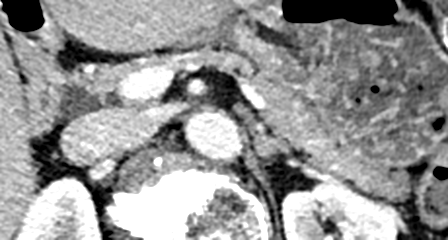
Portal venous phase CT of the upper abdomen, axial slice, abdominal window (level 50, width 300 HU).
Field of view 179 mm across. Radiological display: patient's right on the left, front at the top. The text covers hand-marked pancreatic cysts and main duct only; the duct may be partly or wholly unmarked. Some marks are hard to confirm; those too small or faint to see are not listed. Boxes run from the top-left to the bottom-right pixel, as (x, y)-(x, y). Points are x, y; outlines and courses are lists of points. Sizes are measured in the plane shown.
Description: There is a pancreatic cyst, measuring about 7 by 5 mm on this slice. Cyst: (106, 93)-(122, 105).
Impression: Pancreatic cyst.